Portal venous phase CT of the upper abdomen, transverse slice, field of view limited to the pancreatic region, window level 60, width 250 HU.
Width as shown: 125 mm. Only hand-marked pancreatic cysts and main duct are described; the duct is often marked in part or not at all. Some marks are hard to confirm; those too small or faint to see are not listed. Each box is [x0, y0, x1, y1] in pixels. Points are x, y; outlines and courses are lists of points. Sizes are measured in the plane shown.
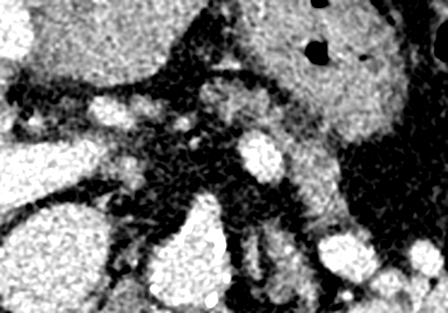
Findings: Pancreatic cyst, about 1.2 x 1.0 cm in this plane. It measures about 10 HU, against about 80 HU in the tissue around it. Cyst at [281, 102, 320, 141].
Impression: Pancreatic cyst.